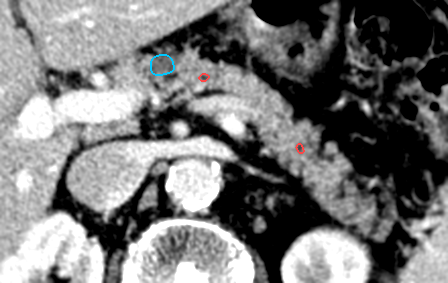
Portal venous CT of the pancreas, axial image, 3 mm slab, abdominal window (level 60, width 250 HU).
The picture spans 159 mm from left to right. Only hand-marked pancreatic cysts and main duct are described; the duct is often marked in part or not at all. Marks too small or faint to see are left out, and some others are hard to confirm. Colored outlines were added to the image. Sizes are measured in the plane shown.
On this image: The structure outlined in blue is a cystic lesion of the pancreas. The structure outlined in red is the main pancreatic duct. A cyst is seen in the pancreas; it measures about 8 x 7 mm here. It measures about 45 HU. The main pancreatic duct meets this plane in two places, about 2 mm in caliber.
Impression: Cyst in the pancreas. Main pancreatic duct up to about 2 mm in this view.